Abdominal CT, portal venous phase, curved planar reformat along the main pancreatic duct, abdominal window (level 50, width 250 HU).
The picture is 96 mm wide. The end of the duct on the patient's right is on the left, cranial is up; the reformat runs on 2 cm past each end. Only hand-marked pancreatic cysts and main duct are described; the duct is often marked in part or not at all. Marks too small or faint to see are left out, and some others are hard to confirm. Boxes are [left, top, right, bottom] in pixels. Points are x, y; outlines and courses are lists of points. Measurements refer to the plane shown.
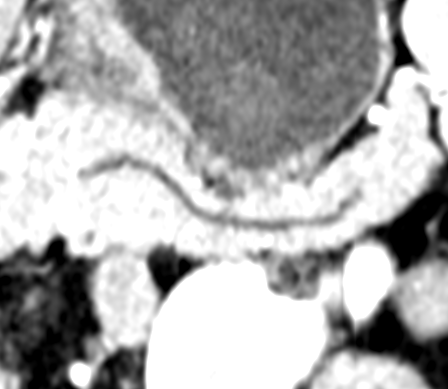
The longest visible stretch of the main duct spans about 50 mm, with one further segment on this reformat; it is about 3 mm in caliber. Course of the first duct segment: 89,171 126,161 173,187 203,215 257,225 296,222. The second duct segment runs through 320,222 353,197.